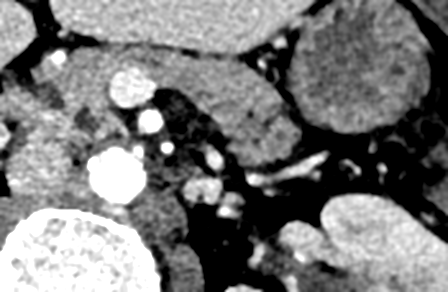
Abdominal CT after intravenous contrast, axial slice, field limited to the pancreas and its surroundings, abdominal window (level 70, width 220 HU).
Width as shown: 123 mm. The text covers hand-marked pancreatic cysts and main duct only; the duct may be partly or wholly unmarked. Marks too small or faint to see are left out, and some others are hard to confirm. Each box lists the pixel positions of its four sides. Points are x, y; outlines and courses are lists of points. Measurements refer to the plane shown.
FINDINGS: This slice shows a cyst in the pancreas, about 9 x 8 mm. It measures about 20 HU, against about 100 HU in the tissue around it. A 6 mm stretch of the main pancreatic duct lies in the plane, about 2 mm in diameter. Cyst: left=71, top=105, right=102, bottom=135. Course of the main duct: (145, 59) (154, 62).
Conclusion: Pancreatic cyst. Main pancreatic duct up to about 2 mm in this view.